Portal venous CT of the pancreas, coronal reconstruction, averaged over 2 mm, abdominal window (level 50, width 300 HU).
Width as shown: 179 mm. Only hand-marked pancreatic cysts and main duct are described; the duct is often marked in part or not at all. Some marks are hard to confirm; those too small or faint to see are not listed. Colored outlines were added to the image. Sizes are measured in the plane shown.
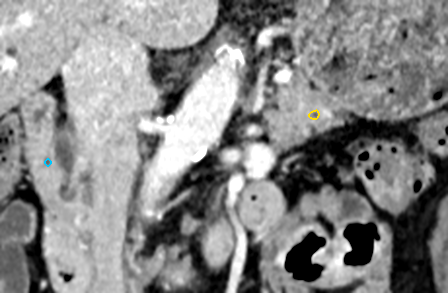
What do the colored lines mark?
The structure outlined in blue is a cystic lesion of the pancreas. The yellow outline marks the main pancreatic duct. The main pancreatic duct is cut across, about 3 mm wide.